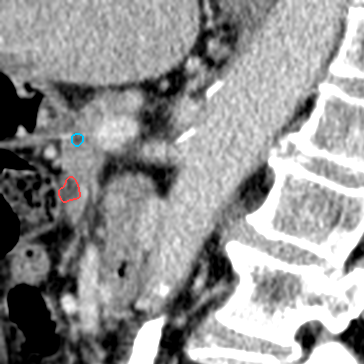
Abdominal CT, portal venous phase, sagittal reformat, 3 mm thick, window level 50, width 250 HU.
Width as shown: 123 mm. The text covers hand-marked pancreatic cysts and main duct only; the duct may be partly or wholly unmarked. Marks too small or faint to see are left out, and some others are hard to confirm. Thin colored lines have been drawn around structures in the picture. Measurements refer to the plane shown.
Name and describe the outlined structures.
The red outline marks a pancreatic cyst. The structure outlined in blue is the main pancreatic duct. Pancreatic cyst, about 8 x 6 mm in this plane. The main duct crosses this plane, about 3 mm in caliber.